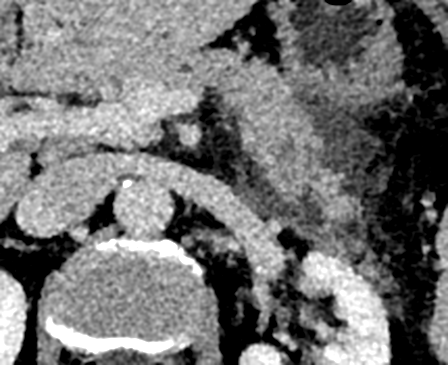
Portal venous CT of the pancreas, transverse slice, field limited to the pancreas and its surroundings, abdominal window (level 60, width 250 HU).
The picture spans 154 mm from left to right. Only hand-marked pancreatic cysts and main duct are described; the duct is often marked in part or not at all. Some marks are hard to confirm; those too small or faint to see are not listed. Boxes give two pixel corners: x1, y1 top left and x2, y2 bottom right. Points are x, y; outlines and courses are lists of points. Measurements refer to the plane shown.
- Main duct: The main pancreatic duct meets this plane in two places, about 4 mm in caliber.
- Position: First duct segment at (184, 68). Second duct segment at (290, 144).
- Impression: Main duct up to about 4 mm wide where seen.